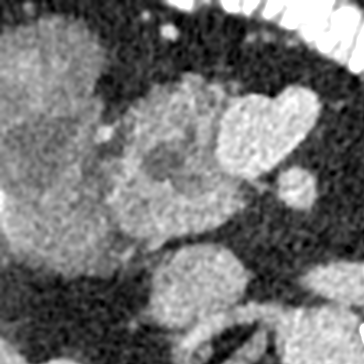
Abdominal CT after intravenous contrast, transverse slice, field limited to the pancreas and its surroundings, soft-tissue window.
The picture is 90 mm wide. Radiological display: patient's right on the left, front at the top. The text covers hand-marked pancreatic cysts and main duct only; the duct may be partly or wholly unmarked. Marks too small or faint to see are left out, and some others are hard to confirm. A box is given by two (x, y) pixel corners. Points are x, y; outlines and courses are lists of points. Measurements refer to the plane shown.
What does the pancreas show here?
A cystic lesion is seen in the pancreas; it measures about 10 x 9 mm here. Its attenuation is about 15 HU; the surrounding tissue measures about 95 HU. The main pancreatic duct is cut across, about 2 mm in diameter. Position of the cyst: (142, 144)-(182, 181). Main duct at (189, 133).